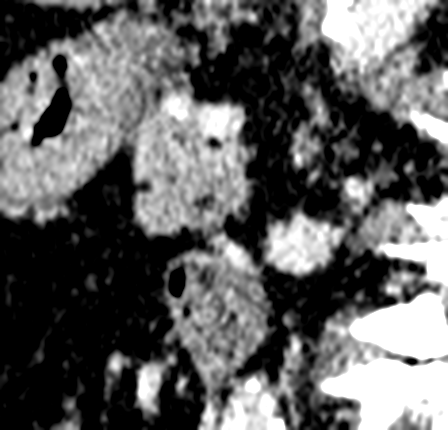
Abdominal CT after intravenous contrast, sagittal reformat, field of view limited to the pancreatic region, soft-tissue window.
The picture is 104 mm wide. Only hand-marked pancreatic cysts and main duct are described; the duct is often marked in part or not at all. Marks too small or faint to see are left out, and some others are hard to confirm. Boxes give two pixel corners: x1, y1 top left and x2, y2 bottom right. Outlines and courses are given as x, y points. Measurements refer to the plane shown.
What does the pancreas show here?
The main pancreatic duct is cut across, about 2 mm in diameter. Position of the main duct: (170, 176).